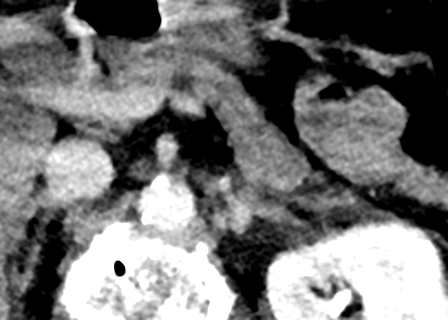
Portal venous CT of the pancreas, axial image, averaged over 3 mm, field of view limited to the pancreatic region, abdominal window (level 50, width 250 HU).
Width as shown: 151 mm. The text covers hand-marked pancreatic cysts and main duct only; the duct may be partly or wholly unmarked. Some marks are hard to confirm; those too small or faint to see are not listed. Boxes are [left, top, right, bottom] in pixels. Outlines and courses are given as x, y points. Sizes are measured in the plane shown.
There is a pancreatic cystic lesion, measuring about 8 x 7 mm on this slice. The main pancreatic duct meets this plane in two places, about 4 mm in caliber. The edge of the cyst runs through 185,73 192,77 191,89 183,92 173,89 171,87 173,77 177,74. First duct segment at (217, 85). Position of the second duct segment: (254, 129).